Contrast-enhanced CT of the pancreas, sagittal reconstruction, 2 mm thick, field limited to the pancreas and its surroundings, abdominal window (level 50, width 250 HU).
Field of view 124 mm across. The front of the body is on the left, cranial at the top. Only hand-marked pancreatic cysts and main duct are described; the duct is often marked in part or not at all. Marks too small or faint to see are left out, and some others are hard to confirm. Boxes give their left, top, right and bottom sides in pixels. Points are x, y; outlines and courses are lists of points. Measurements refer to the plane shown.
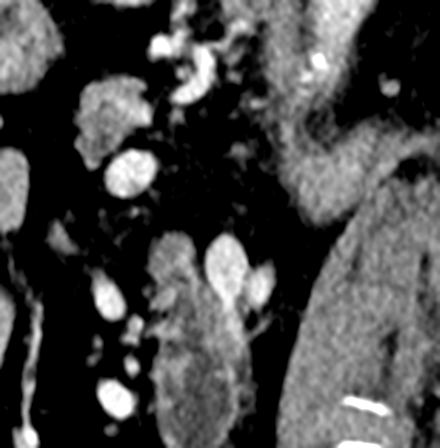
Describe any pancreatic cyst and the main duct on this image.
This plane does not pass through a cyst. The main pancreatic duct is cut across, about 3 mm in caliber. Position of the main duct: (103, 105).